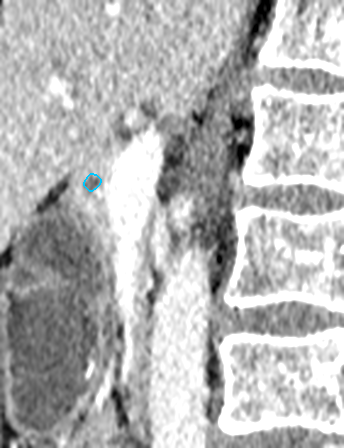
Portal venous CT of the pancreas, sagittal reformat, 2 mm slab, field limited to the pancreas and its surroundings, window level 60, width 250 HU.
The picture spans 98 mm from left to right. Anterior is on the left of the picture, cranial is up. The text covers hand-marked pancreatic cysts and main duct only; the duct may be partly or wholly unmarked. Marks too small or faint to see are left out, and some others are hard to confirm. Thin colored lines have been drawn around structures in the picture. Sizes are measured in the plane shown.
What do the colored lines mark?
The structure outlined in blue is the main pancreatic duct. This plane does not pass through a cyst. The main duct crosses this plane, about 3 mm in caliber.